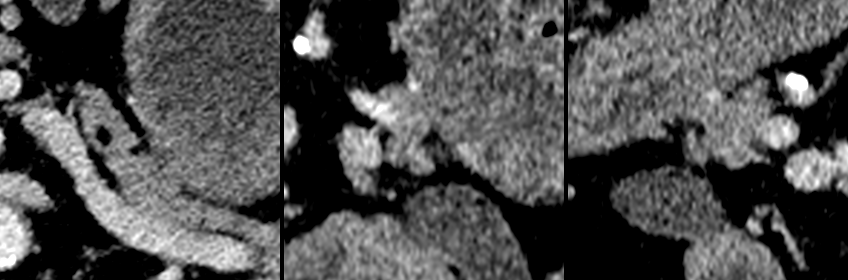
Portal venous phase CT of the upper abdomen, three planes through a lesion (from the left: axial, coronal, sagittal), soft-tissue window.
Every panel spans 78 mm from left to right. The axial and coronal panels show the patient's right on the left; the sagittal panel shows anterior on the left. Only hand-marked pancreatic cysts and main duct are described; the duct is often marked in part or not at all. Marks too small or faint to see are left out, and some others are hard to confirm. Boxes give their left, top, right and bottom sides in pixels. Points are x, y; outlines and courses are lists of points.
{"lesion": "All three panels show a cyst in the pancreas. Dimensions on these planes: 4 (transverse) x 3 (AP) x 4 (craniocaudal) mm.", "main duct": "The main duct can be seen on the sagittal panel, about 2 mm in diameter. The lesion lies about 3 mm from the main pancreatic duct.", "position": "Cyst on the axial panel: (138, 148). Cyst on the coronal panel at (429, 142). Position of the cyst on the sagittal panel: (699, 130).", "impression": "4 mm cyst in the pancreas."}